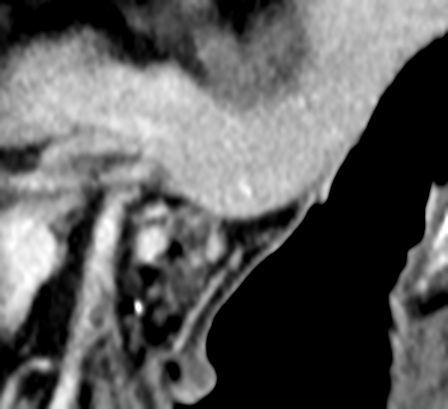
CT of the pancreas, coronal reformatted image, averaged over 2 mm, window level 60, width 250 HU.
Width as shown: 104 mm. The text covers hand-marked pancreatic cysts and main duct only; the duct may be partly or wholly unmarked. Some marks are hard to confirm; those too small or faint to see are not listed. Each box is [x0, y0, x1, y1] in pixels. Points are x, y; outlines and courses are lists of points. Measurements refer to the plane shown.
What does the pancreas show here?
There is a pancreatic cyst, measuring about 12 by 7 mm on this plane. It comes within 1 mm of the main duct here. The main pancreatic duct is cut across, about 3 mm in caliber. The edge of the cyst runs through 161,258 168,258 178,263 184,275 196,282 194,296 178,304 174,303 166,280 154,268 156,261. Main duct: (197, 273).